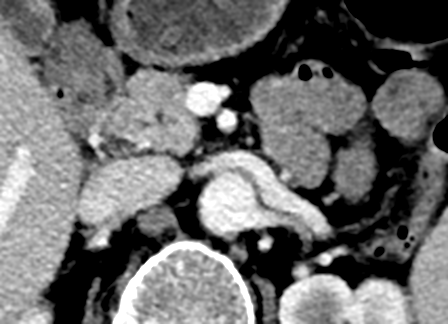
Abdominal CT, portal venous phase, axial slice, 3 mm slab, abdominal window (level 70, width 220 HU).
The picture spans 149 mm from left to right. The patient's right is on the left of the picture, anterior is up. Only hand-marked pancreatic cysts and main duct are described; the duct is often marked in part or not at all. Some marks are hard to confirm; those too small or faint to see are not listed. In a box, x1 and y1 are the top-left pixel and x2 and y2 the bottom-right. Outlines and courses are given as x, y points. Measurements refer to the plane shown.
On this image: This slice does not pass through a cyst. The main duct crosses this plane, about 3 mm in diameter. Main duct at (159, 115).
Conclusion: Main pancreatic duct up to about 3 mm in this view.